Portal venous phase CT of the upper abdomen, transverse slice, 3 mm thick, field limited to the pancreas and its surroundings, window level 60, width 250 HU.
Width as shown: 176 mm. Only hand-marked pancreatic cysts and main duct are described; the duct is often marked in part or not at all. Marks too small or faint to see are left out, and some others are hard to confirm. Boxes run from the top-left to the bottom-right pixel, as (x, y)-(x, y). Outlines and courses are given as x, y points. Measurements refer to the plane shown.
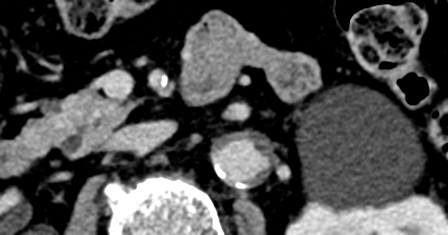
The main duct crosses this plane, about 3 mm wide. Position of the main duct: (97, 123).